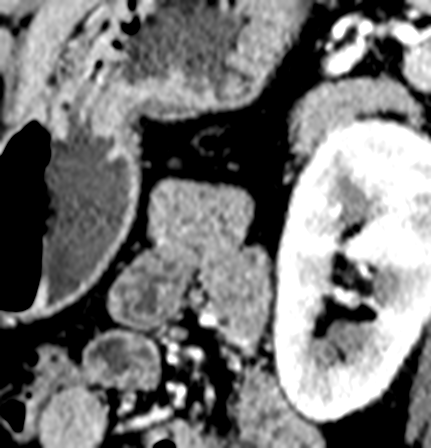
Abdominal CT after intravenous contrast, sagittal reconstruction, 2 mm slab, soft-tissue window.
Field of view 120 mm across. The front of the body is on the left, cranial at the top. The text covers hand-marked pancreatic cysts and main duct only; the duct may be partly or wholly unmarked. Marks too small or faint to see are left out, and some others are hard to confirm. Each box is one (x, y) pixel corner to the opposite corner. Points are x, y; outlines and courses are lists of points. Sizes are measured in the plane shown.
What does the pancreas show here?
This plane does not pass through a cyst. The main duct crosses this plane, about 3 mm in caliber. Main duct: (341, 104).